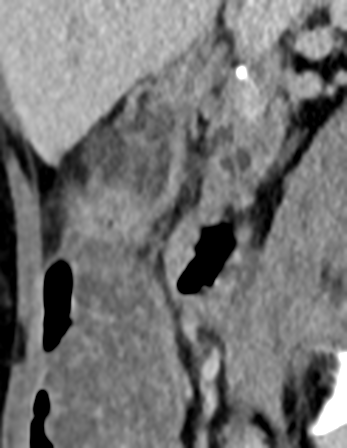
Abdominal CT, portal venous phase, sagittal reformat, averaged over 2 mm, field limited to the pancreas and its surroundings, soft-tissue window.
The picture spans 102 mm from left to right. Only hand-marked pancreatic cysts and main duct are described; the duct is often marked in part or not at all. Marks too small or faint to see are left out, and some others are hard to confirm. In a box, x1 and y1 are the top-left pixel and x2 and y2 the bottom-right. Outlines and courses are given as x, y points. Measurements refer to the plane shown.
This plane shows four cysts in the pancreas. From left to right on the picture: The first measures about 17 by 14 mm. The second is about 8 x 6 mm. The third measures about 7 by 4 mm. The fourth measures about 9 by 5 mm. The distance from the second to the main pancreatic duct is about 4 mm. The third lies about 3 mm from the main duct. The fourth lies less than 1 mm from the main pancreatic duct on this image. The main duct can be followed for about 15 mm on this plane, about 3 mm in diameter. Outline of the first cyst: 97,132 108,133 118,139 134,144 133,151 126,164 115,176 104,178 99,173 88,171 80,162 81,154 77,147 78,141 81,138. Position of the second cyst: x1=185 y1=155 x2=206 y2=173. Third cyst at x1=213 y1=128 x2=232 y2=146. The edge of the fourth cyst runs through 241,153 245,154 250,159 251,165 249,168 232,172 223,167 222,164 225,159 232,158. The main duct runs through 241,172 222,160 247,153.